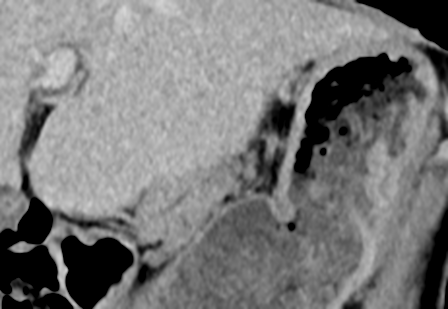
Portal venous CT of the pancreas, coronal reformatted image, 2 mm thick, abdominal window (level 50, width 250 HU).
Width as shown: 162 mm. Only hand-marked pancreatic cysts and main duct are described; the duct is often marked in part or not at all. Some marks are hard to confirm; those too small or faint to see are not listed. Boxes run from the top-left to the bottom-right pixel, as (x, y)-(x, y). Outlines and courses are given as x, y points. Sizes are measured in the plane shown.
No pancreatic cyst is seen on this plane. The main duct can be followed for about 6 mm on this plane, about 2 mm in diameter. The main duct runs through (172, 206) (179, 200).